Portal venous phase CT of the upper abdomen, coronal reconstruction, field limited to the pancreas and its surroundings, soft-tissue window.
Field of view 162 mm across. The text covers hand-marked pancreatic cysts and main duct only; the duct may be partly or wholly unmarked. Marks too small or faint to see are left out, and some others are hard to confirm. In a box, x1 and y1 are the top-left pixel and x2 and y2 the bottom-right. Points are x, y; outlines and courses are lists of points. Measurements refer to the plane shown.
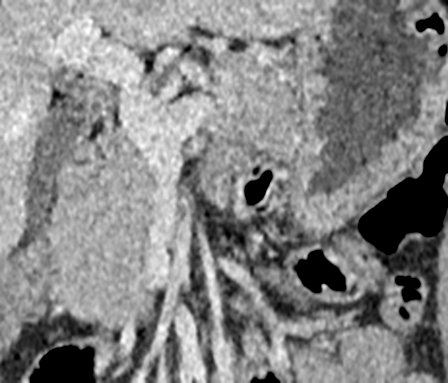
There is a pancreatic cyst, measuring about 5 mm on this plane. Position of the cyst: x1=125 y1=178 x2=133 y2=190.